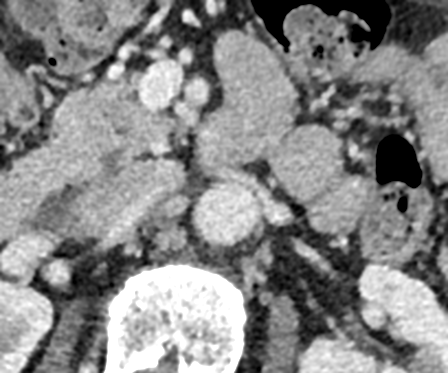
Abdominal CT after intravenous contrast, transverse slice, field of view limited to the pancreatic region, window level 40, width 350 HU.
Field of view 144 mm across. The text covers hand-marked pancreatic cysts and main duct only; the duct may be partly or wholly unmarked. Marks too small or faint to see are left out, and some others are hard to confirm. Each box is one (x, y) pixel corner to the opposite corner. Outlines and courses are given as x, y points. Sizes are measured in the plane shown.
Description: This slice does not pass through a cyst. The main duct crosses this plane, about 3 mm wide. Main duct at (118, 130).
Summary: Main duct up to about 3 mm wide where seen.